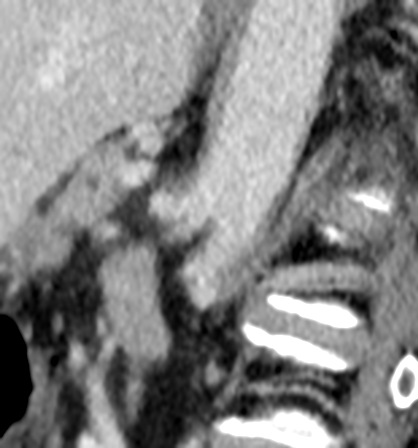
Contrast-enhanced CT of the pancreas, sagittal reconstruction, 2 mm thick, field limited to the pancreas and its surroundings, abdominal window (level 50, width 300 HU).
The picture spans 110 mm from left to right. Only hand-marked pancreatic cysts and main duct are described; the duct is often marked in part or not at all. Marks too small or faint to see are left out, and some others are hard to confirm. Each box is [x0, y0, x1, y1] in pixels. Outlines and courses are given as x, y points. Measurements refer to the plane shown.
This plane does not pass through a cyst. The main duct crosses this plane, about 4 mm in diameter. Main duct at (93, 182).